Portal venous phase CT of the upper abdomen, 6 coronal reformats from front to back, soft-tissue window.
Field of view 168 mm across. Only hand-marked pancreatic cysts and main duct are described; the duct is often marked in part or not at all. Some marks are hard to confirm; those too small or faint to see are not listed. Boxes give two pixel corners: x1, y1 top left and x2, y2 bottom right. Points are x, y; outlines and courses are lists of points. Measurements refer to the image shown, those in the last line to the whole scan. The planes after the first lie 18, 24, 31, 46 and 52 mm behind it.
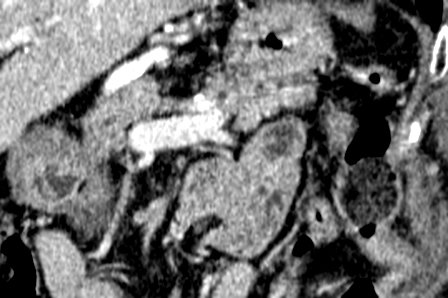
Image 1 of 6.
This plane shows a cystic lesion in the pancreas, about 4 mm. The main duct crosses this plane, about 3 mm in caliber. Cyst: (221, 94). Position of the main duct: (108, 121).
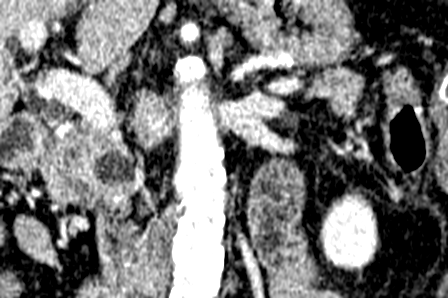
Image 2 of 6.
There is a pancreatic cystic lesion, measuring about 16 by 11 mm on this plane. It measures about 5 HU. The main duct crosses this plane, about 3 mm wide. Position of the cyst: x1=94 y1=151 x2=136 y2=182. Position of the main duct: (71, 154).
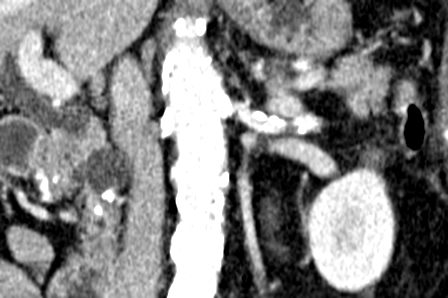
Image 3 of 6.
A cystic lesion is seen in the pancreas; it measures about 20 x 15 mm here. It measures about 10 HU, against about 90 HU in the tissue around it. The main pancreatic duct meets this plane in two places, about 3 mm wide. Position of the cyst: x1=83 y1=147 x2=133 y2=193. First duct segment: (67, 156). Second duct segment at (355, 87).
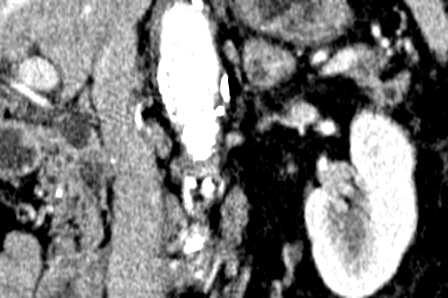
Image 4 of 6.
Two pancreatic cystic lesions are seen on this plane. They are listed from left to right on the picture. The first is about 14 by 10 mm. The second is about 6 by 4 mm. The main pancreatic duct is cut across, about 3 mm wide. Position of the first cyst: x1=81 y1=161 x2=107 y2=195. Position of the second cyst: x1=384 y1=87 x2=394 y2=99. Main duct: (69, 158).
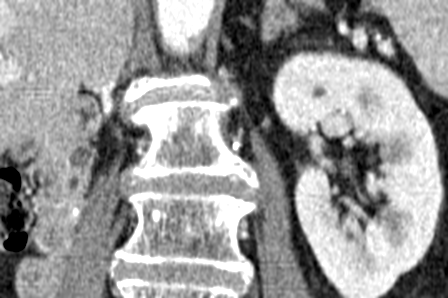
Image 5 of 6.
No pancreatic cyst is seen on this plane. The main duct crosses this plane, about 4 mm in diameter. Main duct: (73, 183).
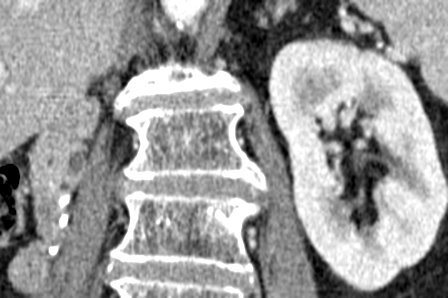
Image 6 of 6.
No pancreatic cyst is seen on this plane. The main duct crosses this plane, about 3 mm wide. Position of the main duct: (64, 186).
IMPRESSION: The largest cystic lesion measures up to 28 mm. Main pancreatic duct up to about 4 mm.